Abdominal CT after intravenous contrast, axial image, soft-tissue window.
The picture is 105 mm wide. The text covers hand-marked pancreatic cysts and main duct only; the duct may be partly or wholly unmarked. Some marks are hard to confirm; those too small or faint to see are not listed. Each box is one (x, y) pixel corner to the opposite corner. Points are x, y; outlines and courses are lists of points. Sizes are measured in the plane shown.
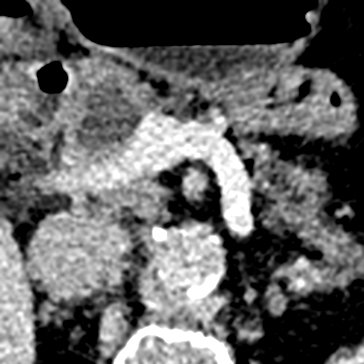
This slice shows a cyst in the pancreas, about 24 x 16 mm. Its attenuation is about 30 HU; the surrounding tissue measures about 80 HU. Position of the cyst: (76, 74) to (140, 152).